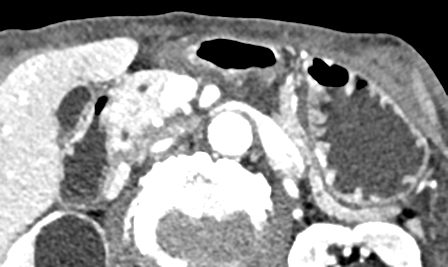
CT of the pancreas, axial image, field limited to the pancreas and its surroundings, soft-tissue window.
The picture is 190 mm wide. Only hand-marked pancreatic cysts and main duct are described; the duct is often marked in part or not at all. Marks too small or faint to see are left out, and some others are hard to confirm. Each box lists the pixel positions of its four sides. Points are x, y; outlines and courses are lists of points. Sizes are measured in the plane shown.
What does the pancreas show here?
Pancreatic cyst, about 19 x 12 mm in this plane. It measures about 25 HU, against about 105 HU in the tissue around it. The main pancreatic duct is cut across, about 3 mm in caliber. The edge of the cyst runs through (250, 77) (255, 77) (257, 79) (258, 88) (261, 92) (271, 89) (276, 93) (279, 107) (277, 112) (265, 114) (260, 112) (245, 100) (245, 94) (247, 91) (247, 88) (244, 82). Main duct at (143, 87).